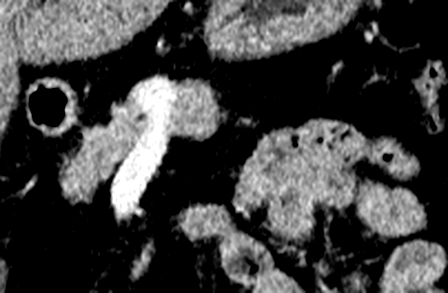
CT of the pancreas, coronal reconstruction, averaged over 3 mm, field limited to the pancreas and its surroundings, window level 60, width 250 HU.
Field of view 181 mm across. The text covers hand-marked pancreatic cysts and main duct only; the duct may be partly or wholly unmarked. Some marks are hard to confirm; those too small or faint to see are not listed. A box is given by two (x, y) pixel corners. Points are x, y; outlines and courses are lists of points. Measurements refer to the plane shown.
FINDINGS: The main duct crosses this plane, about 3 mm wide. Position of the main duct: (140, 117).
Summary: Main duct up to about 3 mm wide where seen.